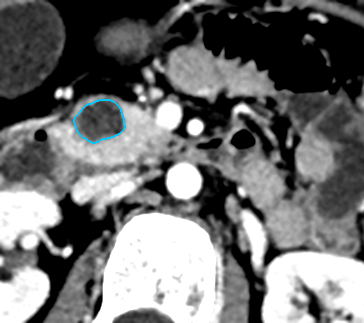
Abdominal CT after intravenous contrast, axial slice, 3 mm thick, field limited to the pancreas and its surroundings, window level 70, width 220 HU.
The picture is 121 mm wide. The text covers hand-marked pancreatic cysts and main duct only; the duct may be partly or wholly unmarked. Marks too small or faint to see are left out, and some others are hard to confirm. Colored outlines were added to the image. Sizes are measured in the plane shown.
On this image: The blue outline marks a pancreatic cyst. A cyst is seen in the pancreas; it measures about 16 by 14 mm here. Its attenuation is about 20 HU; the surrounding tissue measures about 125 HU.
Impression: Pancreatic cyst.